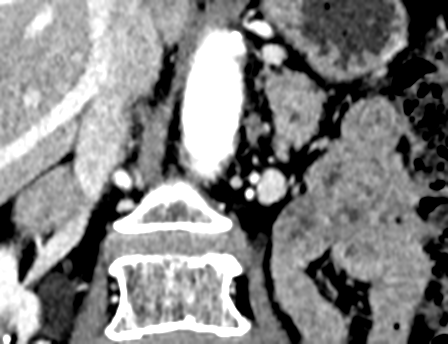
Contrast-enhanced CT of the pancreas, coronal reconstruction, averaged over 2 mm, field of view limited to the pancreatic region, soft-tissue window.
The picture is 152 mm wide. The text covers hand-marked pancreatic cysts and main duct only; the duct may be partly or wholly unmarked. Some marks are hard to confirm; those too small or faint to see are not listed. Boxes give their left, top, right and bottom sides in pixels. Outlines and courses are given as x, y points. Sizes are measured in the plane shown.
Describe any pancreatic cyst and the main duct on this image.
No pancreatic cyst is seen on this plane. The main pancreatic duct is cut across, about 3 mm in caliber. Main duct: (295, 116).